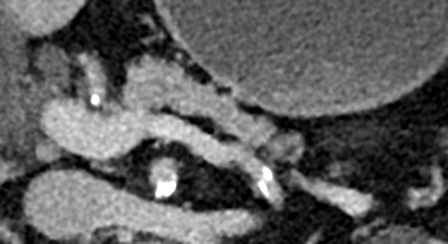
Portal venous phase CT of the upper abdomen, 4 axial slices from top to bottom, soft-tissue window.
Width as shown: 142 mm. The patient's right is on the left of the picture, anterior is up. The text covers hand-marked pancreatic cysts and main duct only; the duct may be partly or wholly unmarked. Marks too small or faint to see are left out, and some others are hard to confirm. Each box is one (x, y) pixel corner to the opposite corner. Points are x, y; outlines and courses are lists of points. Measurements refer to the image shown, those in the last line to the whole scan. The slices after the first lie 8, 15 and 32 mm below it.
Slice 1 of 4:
The main duct can be followed for about 10 mm on this slice, about 3 mm in caliber. Course of the main duct: 161,84 179,88.
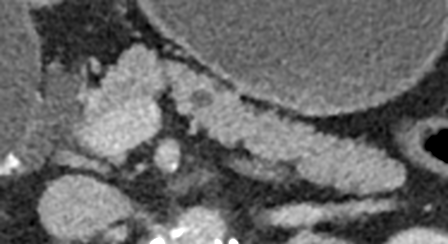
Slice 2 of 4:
Pancreatic cystic lesion, about 8 by 6 mm in this plane. The main pancreatic duct is cut across, about 2 mm in diameter. Position of the cyst: (189, 89) to (212, 107). Main duct at (130, 82).
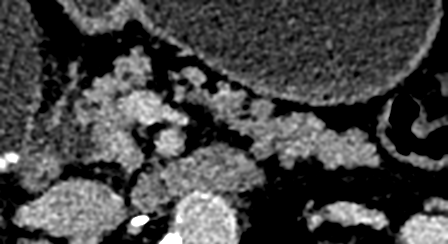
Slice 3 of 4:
Pancreatic cystic lesion, about 4 mm in this plane. The main pancreatic duct is cut across, about 3 mm in caliber. Position of the cyst: (126, 76). Main duct: (118, 94).
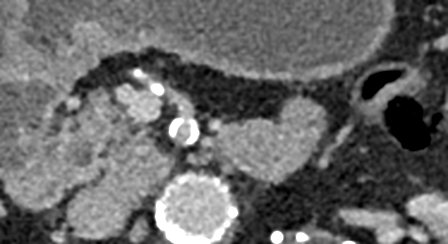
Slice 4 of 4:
There is a pancreatic cystic lesion, measuring about 4 mm on this slice. Cyst: (115, 119).
Summary: Three cystic lesions of the pancreas, the largest 11 mm.